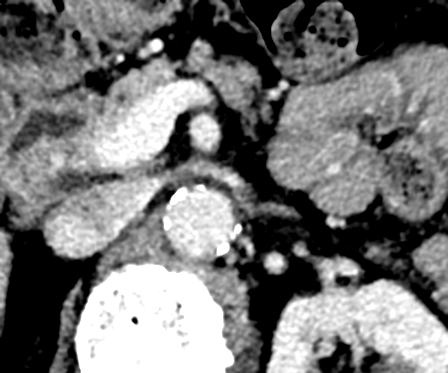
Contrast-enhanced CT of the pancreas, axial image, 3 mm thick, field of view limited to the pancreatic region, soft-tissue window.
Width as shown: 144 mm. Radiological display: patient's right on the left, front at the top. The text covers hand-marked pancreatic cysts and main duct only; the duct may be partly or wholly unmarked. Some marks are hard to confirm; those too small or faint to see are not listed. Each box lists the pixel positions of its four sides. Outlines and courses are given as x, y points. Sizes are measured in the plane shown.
On this image: No pancreatic cyst is seen on this slice. The main duct crosses this plane, about 3 mm in diameter. Main duct at (120, 98).
Conclusion: Main duct up to about 3 mm wide where seen.